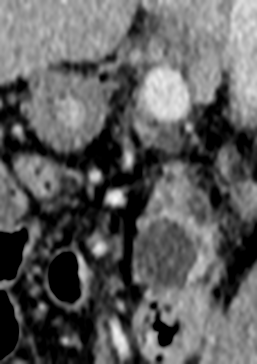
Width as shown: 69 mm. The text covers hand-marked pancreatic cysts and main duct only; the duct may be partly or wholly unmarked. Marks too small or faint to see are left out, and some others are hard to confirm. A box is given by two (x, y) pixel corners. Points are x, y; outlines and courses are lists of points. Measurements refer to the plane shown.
Abdominal CT, portal venous phase, sagittal reconstruction, averaged over 2 mm, soft-tissue window.
A cystic lesion is seen in the pancreas; it measures about 19 by 16 mm here. It measures about 5 HU. Cyst at (136, 219)-(197, 289).